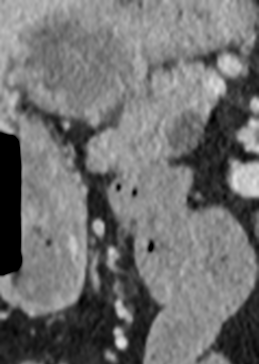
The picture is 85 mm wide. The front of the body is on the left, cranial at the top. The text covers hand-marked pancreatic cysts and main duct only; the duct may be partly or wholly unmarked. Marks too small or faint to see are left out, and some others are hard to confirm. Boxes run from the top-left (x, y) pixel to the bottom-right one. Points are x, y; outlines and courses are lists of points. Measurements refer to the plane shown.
CT of the pancreas, sagittal reconstruction, 2 mm slab, field limited to the pancreas and its surroundings, soft-tissue window.
FINDINGS: A cystic lesion is seen in the pancreas; it measures about 15 by 10 mm here. It measures about 5 HU. Position of the cyst: (167, 111) to (199, 152).
Impression: 15 mm cystic lesion in the pancreas.